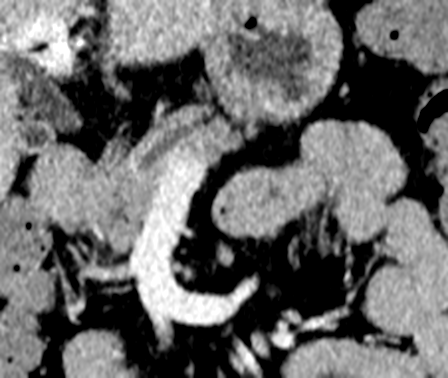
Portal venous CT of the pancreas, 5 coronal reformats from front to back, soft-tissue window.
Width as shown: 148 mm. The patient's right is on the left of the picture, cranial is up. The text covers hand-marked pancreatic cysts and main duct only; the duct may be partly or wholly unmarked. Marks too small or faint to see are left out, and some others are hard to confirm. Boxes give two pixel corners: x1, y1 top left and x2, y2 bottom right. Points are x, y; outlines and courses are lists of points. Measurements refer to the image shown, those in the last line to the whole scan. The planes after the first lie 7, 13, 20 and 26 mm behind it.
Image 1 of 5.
No pancreatic cyst is seen on this plane. The main pancreatic duct meets this plane in two places, about 4 mm in caliber. The first duct segment runs through 145,162 157,149 178,137. Second duct segment at (186, 130).
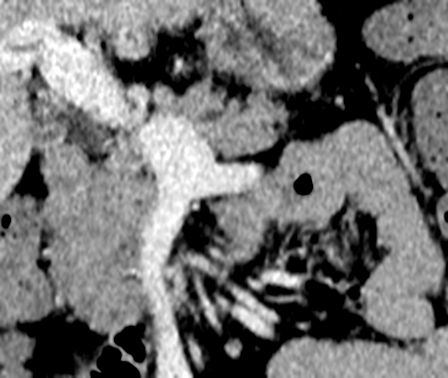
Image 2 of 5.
No pancreatic cyst is seen on this plane. The main pancreatic duct meets this plane in two places, about 3 mm in caliber. First duct segment: (142, 174). Position of the second duct segment: (211, 116).
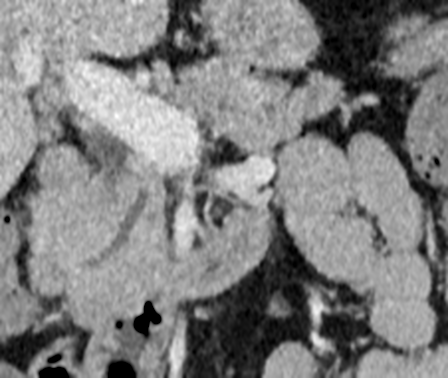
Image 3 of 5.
This plane does not pass through a cyst. The main pancreatic duct can be followed for about 30 mm in one stretch, and one shorter segment is also cut; it is about 4 mm in caliber. Course of the first duct segment: 91,262 112,247 131,216 142,195. Second duct segment: (269, 108).
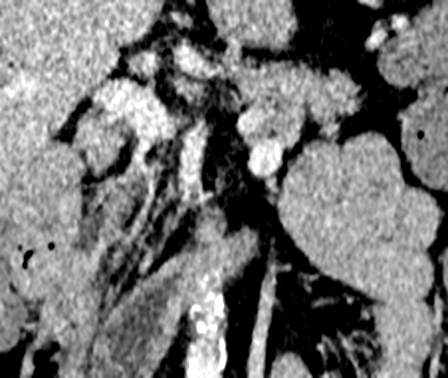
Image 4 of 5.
There is a pancreatic cyst, measuring about 6 mm on this plane. The main pancreatic duct is cut across, about 4 mm in diameter. Cyst: x1=129 y1=181 x2=146 y2=197. Position of the main duct: (277, 104).
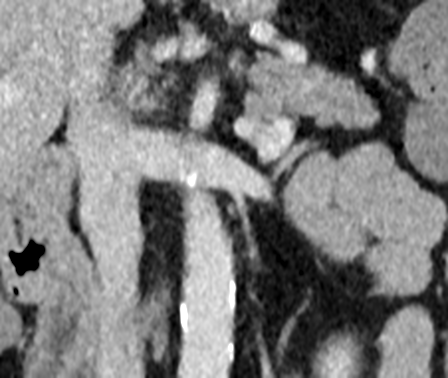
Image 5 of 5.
No pancreatic cyst is seen on this plane. The main pancreatic duct is cut across, about 2 mm in diameter. Main duct at (322, 95).
IMPRESSION: Pancreatic cyst, up to 7 mm. The main duct measures up to about 4 mm.